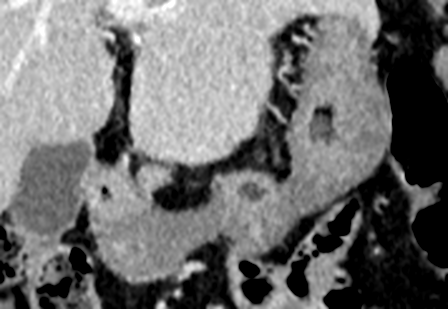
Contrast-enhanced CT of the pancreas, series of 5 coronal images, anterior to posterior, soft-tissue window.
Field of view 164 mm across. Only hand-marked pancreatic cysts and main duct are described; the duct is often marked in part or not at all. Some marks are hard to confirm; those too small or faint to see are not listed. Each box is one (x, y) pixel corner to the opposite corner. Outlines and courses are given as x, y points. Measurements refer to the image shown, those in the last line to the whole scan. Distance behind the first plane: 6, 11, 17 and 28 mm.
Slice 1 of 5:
A cyst is seen in the pancreas; it measures about 6 x 3 mm here. Cyst: (131, 150) to (146, 158).
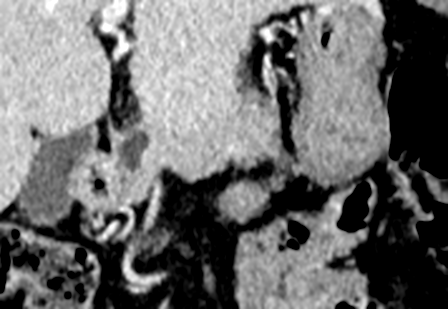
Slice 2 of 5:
A cyst is seen in the pancreas; it measures about 16 by 10 mm here. Cyst: (119, 128) to (148, 170).
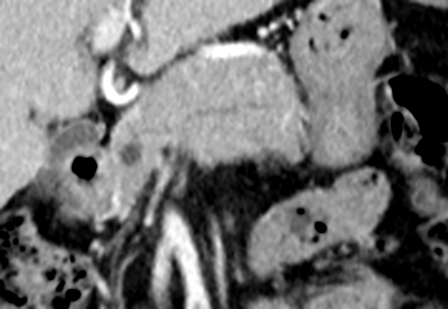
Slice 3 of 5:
There is a pancreatic cyst, measuring about 10 x 7 mm on this plane. The main duct is cut in four separate segments on this plane, about 3 mm wide. Cyst at (121, 142) to (140, 165). Position of the first duct segment: (137, 136). Second duct segment: (166, 129). Course of the third duct segment: 200,112 216,112 238,106. The fourth duct segment runs through 251,103 266,106.
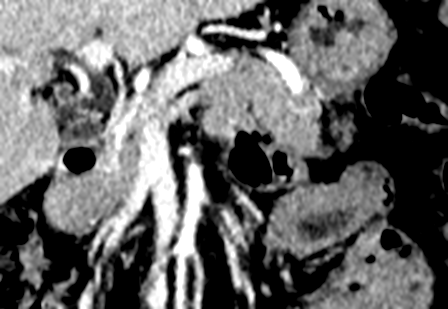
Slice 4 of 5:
No pancreatic cyst is seen on this plane. The main pancreatic duct is cut across, about 3 mm in diameter. Position of the main duct: (130, 138).
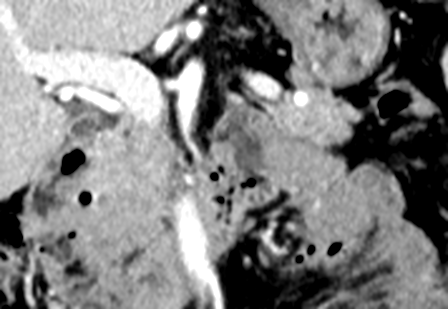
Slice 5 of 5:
This plane does not pass through a cyst. The main duct crosses this plane, about 4 mm in diameter. Main duct at (126, 134).
IMPRESSION: Pancreatic cyst, up to 17 mm. Main pancreatic duct up to about 4 mm.